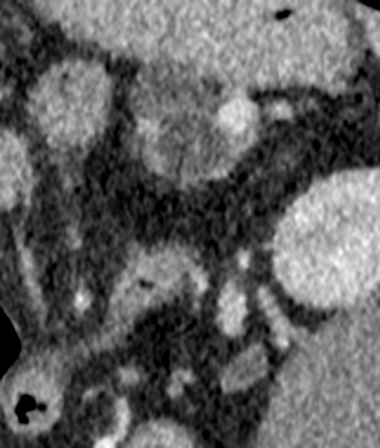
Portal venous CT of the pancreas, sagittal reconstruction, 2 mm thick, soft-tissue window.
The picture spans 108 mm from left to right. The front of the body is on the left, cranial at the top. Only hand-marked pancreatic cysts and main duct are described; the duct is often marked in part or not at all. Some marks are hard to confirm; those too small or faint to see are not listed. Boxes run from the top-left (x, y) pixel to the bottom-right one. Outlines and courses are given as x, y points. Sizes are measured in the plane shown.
- Cysts: This plane shows a cystic lesion in the pancreas, about 3.4 x 2.7 cm.
- Measurements: Its attenuation is about 5 HU.
- Position: Cyst at (131, 72) to (229, 178).
- Impression: Cystic lesion in the pancreas.